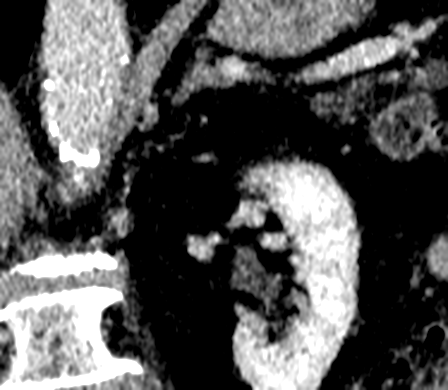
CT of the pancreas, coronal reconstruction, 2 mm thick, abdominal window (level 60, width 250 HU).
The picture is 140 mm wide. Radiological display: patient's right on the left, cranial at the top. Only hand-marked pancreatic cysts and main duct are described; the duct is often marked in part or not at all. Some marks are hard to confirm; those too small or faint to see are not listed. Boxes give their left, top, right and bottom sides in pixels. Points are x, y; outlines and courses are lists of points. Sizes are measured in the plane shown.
Description: Pancreatic cyst, about 9 x 6 mm in this plane. It is cut off by the edge of the picture. The edge of the cyst runs through (432, 66) (447, 67) (447, 80) (441, 83) (430, 80) (421, 68).
Summary: Pancreatic cyst.